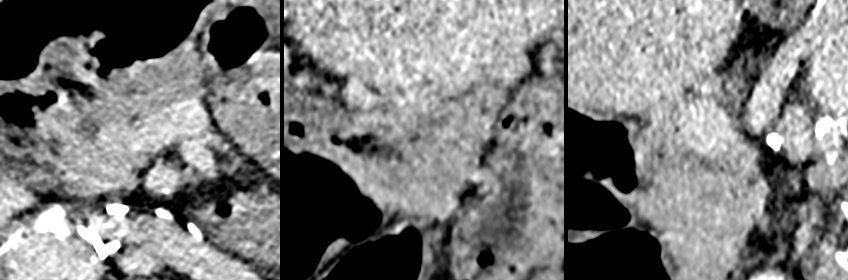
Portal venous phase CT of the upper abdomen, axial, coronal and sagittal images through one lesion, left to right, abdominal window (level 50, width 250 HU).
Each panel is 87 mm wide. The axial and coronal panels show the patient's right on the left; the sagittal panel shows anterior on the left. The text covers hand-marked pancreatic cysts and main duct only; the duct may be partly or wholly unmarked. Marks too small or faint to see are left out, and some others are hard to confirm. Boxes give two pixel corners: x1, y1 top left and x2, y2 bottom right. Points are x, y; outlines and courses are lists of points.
The three planes cross in a pancreatic cyst. On these planes it measures about 4 mm transverse, 4 mm anteroposterior and 5 mm craniocaudal. The main duct can be seen on the axial, coronal and sagittal panels, about 3 mm in diameter. At its closest the lesion is about 6 mm from the main duct. Cyst on the axial panel at (130, 90). Cyst on the coronal panel at (414, 137). Cyst on the sagittal panel at x1=651 y1=147 x2=664 y2=162.